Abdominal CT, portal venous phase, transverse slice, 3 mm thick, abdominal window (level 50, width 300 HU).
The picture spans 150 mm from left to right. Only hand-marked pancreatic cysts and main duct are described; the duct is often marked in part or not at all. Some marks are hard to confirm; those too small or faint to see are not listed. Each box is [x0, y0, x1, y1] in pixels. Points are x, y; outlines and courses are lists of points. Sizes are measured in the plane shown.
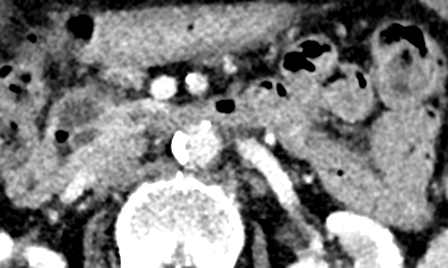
FINDINGS: A cystic lesion is seen in the pancreas; it measures about 15 x 9 mm here. Its attenuation is about 15 HU; the surrounding tissue measures about 60 HU. Position of the cyst: [57, 98, 101, 128].
Impression: Pancreatic cystic lesion.